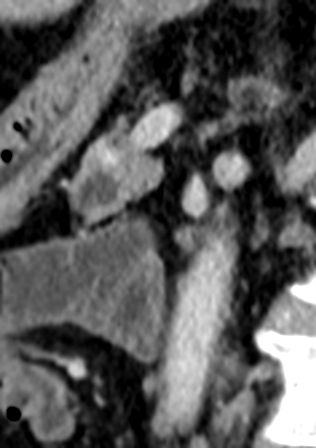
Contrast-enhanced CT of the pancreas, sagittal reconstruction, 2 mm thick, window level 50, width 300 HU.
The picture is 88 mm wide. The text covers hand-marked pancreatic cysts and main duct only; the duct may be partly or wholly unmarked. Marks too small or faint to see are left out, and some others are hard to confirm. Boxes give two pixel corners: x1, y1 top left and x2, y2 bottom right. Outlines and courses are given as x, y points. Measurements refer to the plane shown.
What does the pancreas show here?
There is a pancreatic cyst, measuring about 13 by 9 mm on this plane. It measures about 10 HU. The edge of the cyst runs through 97,171 108,176 116,184 115,198 101,204 78,209 80,190.